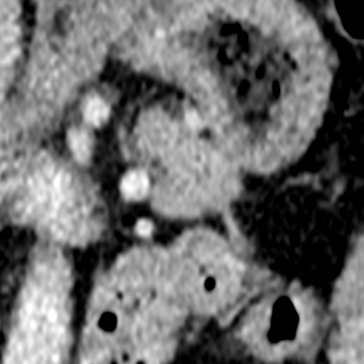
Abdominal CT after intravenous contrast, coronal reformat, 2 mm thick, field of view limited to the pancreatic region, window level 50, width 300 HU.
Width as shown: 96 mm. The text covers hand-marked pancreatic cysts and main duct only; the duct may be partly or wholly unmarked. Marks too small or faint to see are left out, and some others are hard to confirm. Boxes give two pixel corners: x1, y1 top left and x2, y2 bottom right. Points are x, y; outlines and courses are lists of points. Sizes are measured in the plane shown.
FINDINGS: The main duct crosses this plane, about 2 mm in caliber. Position of the main duct: (206, 174).
Impression: Main pancreatic duct up to about 2 mm in this view.